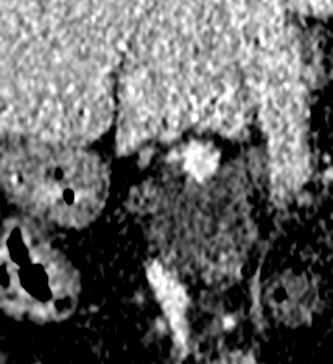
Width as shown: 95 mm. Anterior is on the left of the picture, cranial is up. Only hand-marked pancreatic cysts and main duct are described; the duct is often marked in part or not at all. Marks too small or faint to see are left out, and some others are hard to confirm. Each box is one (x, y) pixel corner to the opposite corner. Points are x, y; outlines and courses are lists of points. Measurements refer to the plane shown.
Portal venous phase CT of the upper abdomen, sagittal reconstruction, field of view limited to the pancreatic region, window level 60, width 250 HU.
Description: There is a pancreatic cystic lesion, measuring about 35 x 29 mm on this plane. Its attenuation is about 5 HU. Cyst at (136, 171) to (246, 272).
Impression: Pancreatic cystic lesion.